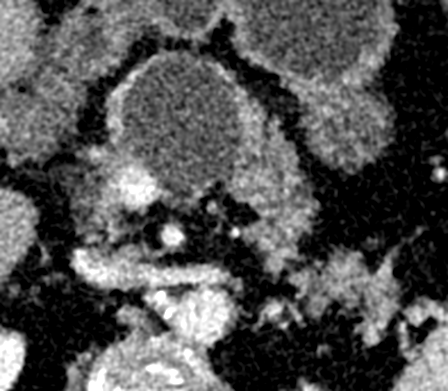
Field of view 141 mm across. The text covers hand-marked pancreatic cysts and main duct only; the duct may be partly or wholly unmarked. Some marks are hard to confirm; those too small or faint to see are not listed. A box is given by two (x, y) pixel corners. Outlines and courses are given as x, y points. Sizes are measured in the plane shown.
Abdominal CT, portal venous phase, axial slice, averaged over 3 mm, abdominal window (level 50, width 300 HU).
Findings: Pancreatic cystic lesion, about 43 x 38 mm in this plane. Its attenuation is about 5 HU. Cyst at (122, 57)-(243, 192).
Summary: Cystic lesion in the pancreas.